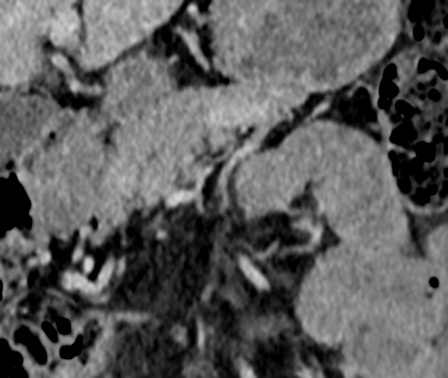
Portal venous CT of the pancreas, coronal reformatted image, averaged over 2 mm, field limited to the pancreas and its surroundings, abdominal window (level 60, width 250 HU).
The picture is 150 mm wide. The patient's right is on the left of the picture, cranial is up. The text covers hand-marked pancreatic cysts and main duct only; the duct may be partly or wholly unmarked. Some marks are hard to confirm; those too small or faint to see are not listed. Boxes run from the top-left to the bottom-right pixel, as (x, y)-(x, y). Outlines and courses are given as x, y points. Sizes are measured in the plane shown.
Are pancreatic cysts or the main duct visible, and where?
The main duct crosses this plane, about 2 mm in caliber. Position of the main duct: (152, 156).